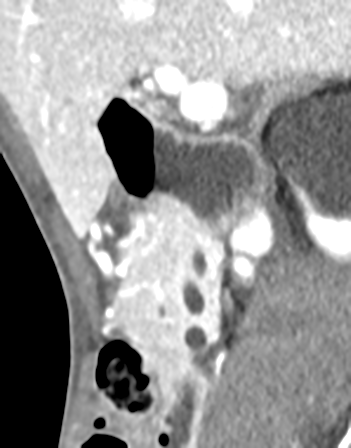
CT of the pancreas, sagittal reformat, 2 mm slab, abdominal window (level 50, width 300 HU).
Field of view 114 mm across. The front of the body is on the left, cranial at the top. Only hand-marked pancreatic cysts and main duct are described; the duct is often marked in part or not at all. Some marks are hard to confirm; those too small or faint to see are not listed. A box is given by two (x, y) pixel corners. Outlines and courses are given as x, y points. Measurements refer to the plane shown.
- Cysts: No pancreatic cyst is seen on this plane.
- Main duct: The main duct is cut in two separate segments on this plane, about 6 mm in caliber.
- Position: First duct segment: (193, 299). Second duct segment: (195, 336).
- Impression: Main duct up to about 6 mm wide where seen.